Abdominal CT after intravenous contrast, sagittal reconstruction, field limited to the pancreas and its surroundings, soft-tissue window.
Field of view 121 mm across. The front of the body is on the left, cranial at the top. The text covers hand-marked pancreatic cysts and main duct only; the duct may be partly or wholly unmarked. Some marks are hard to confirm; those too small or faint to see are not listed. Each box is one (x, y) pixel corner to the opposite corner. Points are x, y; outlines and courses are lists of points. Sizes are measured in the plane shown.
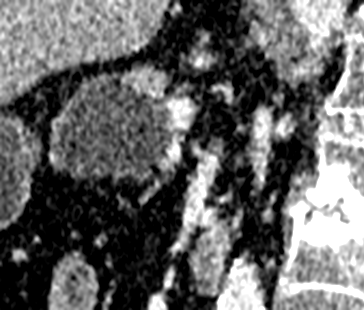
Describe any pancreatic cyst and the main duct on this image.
There is a pancreatic cystic lesion, measuring about 41 x 32 mm on this plane. Its attenuation is about 5 HU. Position of the cyst: (53, 75) to (168, 176).